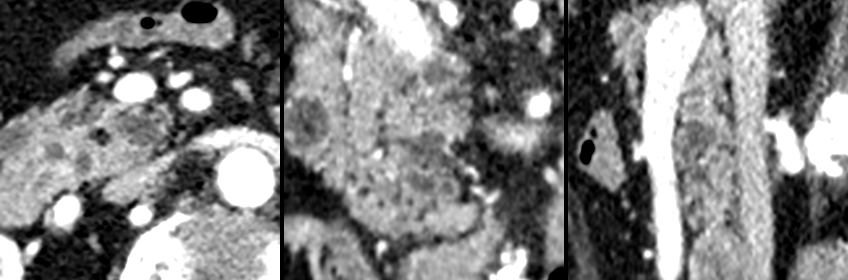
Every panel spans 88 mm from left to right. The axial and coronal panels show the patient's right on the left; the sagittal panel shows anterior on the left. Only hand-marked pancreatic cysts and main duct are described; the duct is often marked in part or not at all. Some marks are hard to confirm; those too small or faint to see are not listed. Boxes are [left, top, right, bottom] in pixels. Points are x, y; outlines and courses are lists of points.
CT of the pancreas, axial, coronal and sagittal images through one lesion, left to right, window level 40, width 350 HU.
FINDINGS: The three planes cross in a pancreatic cyst. Here it spans about 13 mm from side to side, 10 mm from front to back and 8 mm from top to bottom. The panels also cut two other cysts. The attenuation of the central lesion is about 15 HU; the surrounding tissue measures about 75 HU. Cyst on the axial panel at [118, 112, 157, 143]. Cyst on the coronal panel at [405, 133, 441, 158]. Cyst on the sagittal panel at [682, 122, 713, 147].
IMPRESSION: 13 mm cyst in the pancreas.